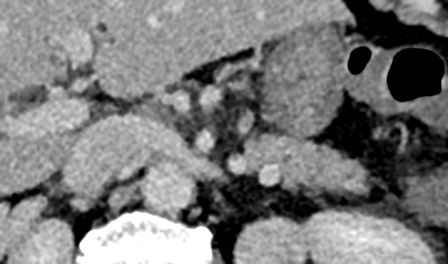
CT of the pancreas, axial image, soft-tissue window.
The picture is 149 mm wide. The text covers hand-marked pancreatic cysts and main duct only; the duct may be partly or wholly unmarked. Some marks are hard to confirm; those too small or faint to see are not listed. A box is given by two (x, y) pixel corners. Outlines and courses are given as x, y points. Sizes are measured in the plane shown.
Description: A cystic lesion is seen in the pancreas; it measures about 3 mm here. Cyst at (286, 158).
Summary: Cystic lesion in the pancreas.